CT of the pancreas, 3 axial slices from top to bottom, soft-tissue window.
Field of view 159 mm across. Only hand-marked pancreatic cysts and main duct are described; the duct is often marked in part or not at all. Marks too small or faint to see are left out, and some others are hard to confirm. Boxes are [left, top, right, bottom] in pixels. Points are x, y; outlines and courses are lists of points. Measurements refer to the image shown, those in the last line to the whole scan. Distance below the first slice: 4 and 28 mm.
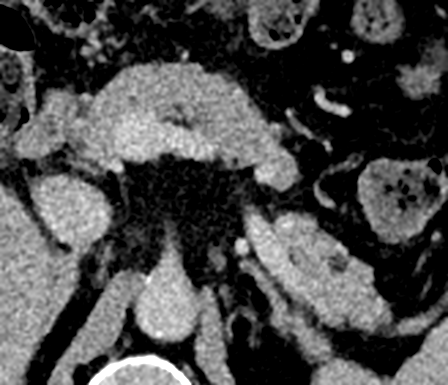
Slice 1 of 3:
Pancreatic cystic lesion, about 8 mm in this plane. It measures about 0 HU. Outline of the cyst: 335,253 340,253 348,261 346,269 342,273 334,274 331,272 328,266 328,258.
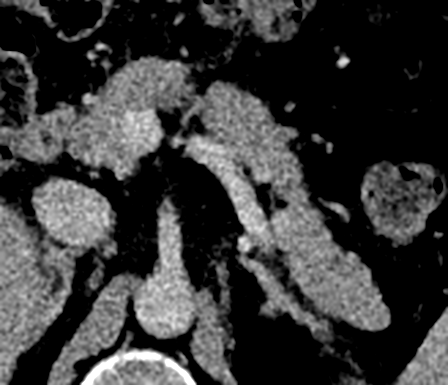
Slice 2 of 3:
Pancreatic cystic lesion, about 4 mm in this plane. Cyst at (337, 261).
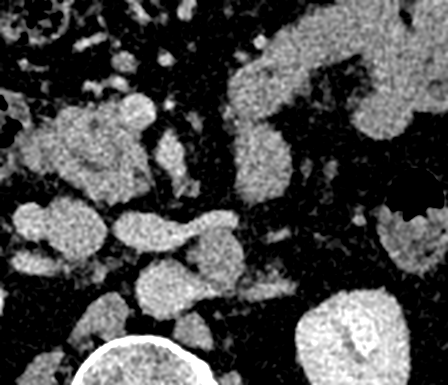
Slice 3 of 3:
This slice shows a cystic lesion in the pancreas, about 4 mm. Position of the cyst: (93, 124).
IMPRESSION: Two pancreatic cysts; the largest measures up to 10 mm.